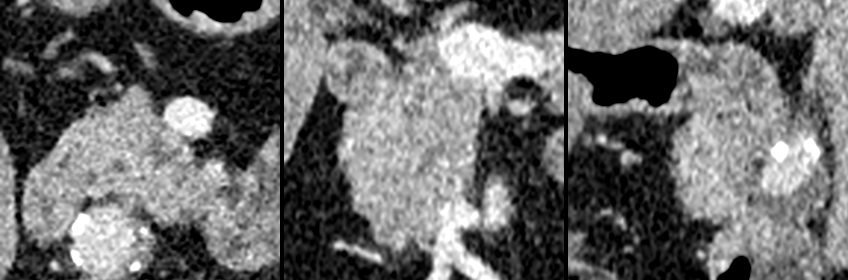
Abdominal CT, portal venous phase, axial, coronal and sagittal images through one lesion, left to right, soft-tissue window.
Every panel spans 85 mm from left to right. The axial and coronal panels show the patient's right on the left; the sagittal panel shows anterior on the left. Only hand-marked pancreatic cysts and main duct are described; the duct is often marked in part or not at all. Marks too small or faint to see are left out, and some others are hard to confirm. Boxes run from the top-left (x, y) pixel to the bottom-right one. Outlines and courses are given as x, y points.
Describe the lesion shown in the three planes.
Pancreatic cystic lesion, seen in three planes. On these planes it measures about 5 mm transverse, 5 mm anteroposterior and 4 mm craniocaudal. The panels also cut three other cystic lesions. The main pancreatic duct is visible on the axial and coronal panels, about 3 mm in diameter. The lesion lies about 9 mm from the main pancreatic duct. Cyst on the axial panel at (78, 147). Cyst on the coronal panel at (356, 143) to (371, 153). Cyst on the sagittal panel at (693, 145) to (708, 157).